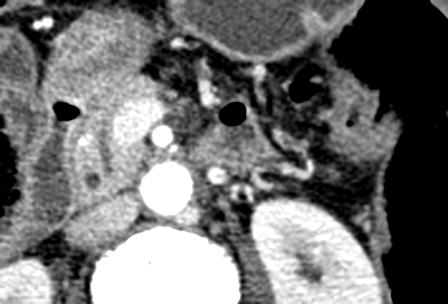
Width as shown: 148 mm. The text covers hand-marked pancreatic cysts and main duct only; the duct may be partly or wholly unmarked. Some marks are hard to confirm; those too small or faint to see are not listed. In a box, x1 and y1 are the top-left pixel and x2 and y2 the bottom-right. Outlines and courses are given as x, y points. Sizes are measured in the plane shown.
Portal venous CT of the pancreas, axial image, 3 mm thick, field of view limited to the pancreatic region, abdominal window (level 50, width 250 HU).
On this image: This slice does not pass through a cyst. The main pancreatic duct runs in this plane for about 14 mm, about 3 mm in caliber. The main duct runs through 102,136 108,169.
Impression: Main duct up to about 3 mm wide where seen.